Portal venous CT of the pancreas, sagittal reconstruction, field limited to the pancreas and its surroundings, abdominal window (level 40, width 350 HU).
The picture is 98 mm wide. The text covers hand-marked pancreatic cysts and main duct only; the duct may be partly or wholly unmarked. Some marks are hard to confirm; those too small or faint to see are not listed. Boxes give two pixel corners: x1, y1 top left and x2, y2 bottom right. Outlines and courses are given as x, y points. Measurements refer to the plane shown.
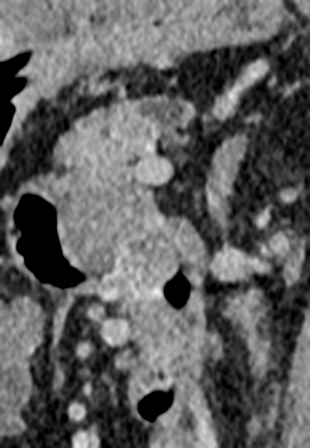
{"cysts": "Pancreatic cyst, about 1.5 x 1.2 cm in this plane.", "measurements": "Its attenuation is about 5 HU.", "main duct": "The main duct crosses this plane, about 2 mm in diameter.", "position": "The edge of the cyst runs through 170,98 176,99 184,106 185,109 179,117 180,124 165,138 161,134 160,125 149,117 142,115 140,110 143,103 146,101 165,101. Main duct: (106, 130).", "impression": "15 mm cyst in the pancreas. Main duct up to about 2 mm wide where seen."}